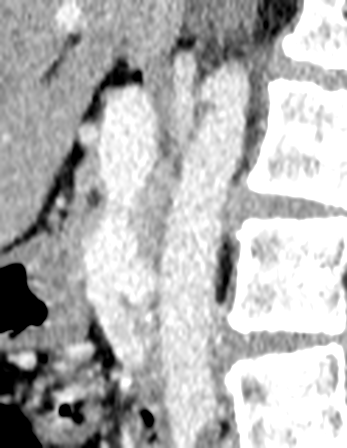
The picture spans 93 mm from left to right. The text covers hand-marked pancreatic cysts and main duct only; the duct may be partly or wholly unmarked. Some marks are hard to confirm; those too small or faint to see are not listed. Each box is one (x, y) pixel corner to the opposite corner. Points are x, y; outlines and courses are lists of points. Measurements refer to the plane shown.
Portal venous CT of the pancreas, sagittal reformat, field limited to the pancreas and its surroundings, abdominal window (level 60, width 250 HU).
Description: The main duct crosses this plane, about 4 mm in diameter. Position of the main duct: (94, 197).
Impression: Main duct up to about 4 mm wide where seen.